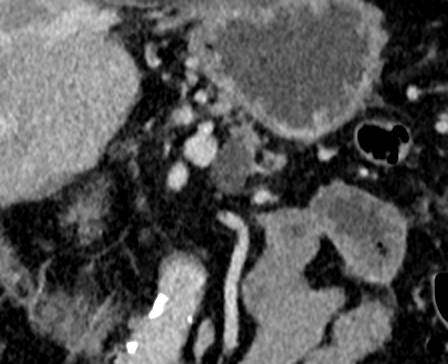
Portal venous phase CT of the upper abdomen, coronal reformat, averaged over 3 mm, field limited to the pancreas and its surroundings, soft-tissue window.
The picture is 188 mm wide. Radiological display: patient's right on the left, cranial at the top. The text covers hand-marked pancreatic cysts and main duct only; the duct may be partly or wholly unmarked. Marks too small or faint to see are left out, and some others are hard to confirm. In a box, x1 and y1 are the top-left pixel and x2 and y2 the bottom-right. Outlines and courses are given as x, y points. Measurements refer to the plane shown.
This plane shows a cystic lesion in the pancreas, about 25 x 15 mm. Its attenuation is about 5 HU. Cyst: x1=211 y1=136 x2=249 y2=194.